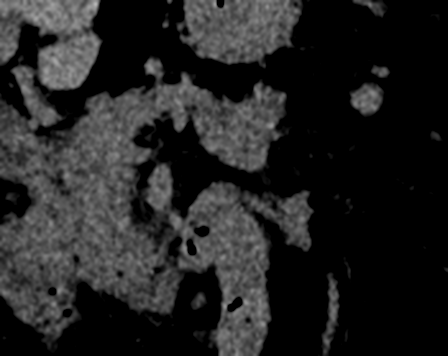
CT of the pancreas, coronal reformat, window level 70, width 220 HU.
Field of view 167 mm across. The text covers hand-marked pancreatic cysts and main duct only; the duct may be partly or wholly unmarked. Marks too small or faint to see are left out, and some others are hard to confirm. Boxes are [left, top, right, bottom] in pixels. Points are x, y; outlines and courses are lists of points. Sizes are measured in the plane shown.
A cystic lesion is seen in the pancreas; it measures about 4 mm here. Position of the cyst: (79, 172).